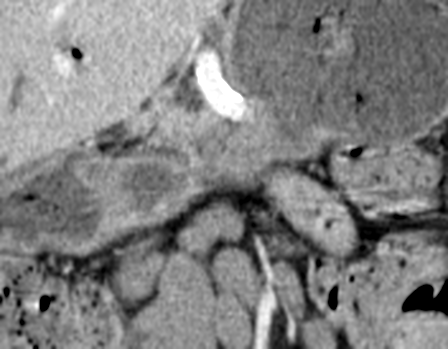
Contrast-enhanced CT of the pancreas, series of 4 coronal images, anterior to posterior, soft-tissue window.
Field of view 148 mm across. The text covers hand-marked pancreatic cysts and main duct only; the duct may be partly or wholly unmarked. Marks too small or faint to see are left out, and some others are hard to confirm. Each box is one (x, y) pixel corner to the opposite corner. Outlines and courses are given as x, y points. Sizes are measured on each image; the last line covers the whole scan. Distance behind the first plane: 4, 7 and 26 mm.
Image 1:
A cyst is seen in the pancreas; it measures about 12 by 9 mm here. Cyst: (174, 76) to (202, 111).
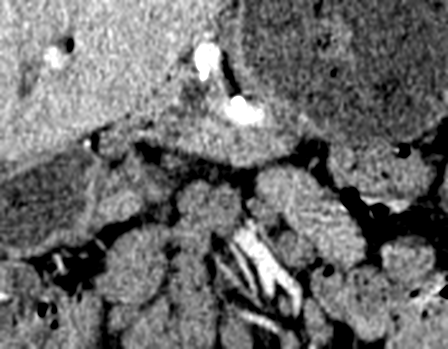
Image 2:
This plane shows two cysts in the pancreas. From left to right on the picture: The first is about 5 mm. The second is about 14 by 9 mm. The second measures about 25 HU. The main pancreatic duct is cut across, about 2 mm wide. Position of the first cyst: (139, 116) to (153, 130). Second cyst: (180, 80) to (211, 120). Position of the main duct: (228, 123).
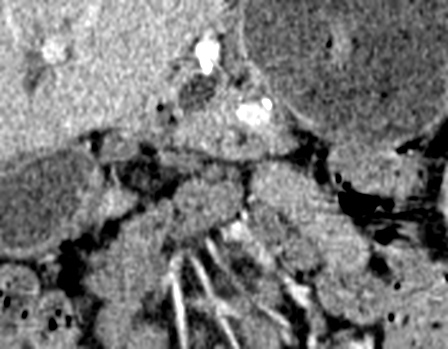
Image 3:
This plane shows a cyst in the pancreas, about 16 by 10 mm. The main pancreatic duct is cut across, about 3 mm in caliber. Cyst at (178, 74) to (218, 115). Main duct: (241, 134).
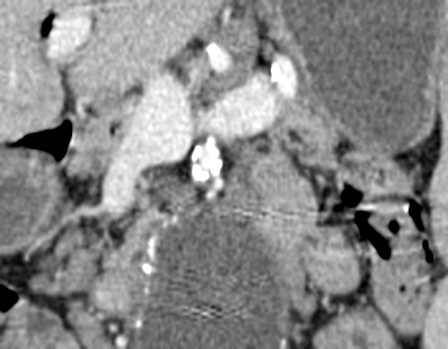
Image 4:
There is a pancreatic cyst, measuring about 8 by 4 mm on this plane. Position of the cyst: (287, 128) to (304, 145).
Summary: Largest pancreatic cyst up to 23 mm.